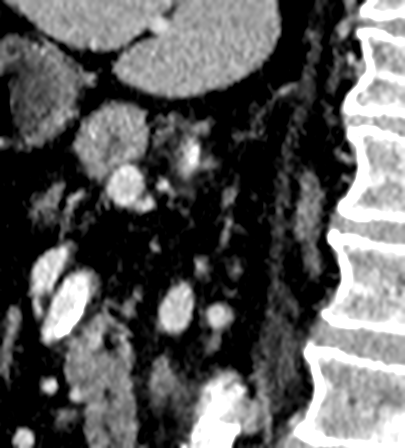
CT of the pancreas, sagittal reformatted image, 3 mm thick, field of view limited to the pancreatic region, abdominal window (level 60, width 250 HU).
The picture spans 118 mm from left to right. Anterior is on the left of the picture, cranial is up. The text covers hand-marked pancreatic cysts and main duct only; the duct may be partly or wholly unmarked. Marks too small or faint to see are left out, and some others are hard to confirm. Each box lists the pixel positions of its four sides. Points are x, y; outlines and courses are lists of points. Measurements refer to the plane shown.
On this image: This plane does not pass through a cyst. A 10 mm stretch of the main pancreatic duct lies in the plane, about 3 mm wide. The main duct runs through (106, 158) (114, 139).
IMPRESSION: Main pancreatic duct up to about 3 mm in this view.